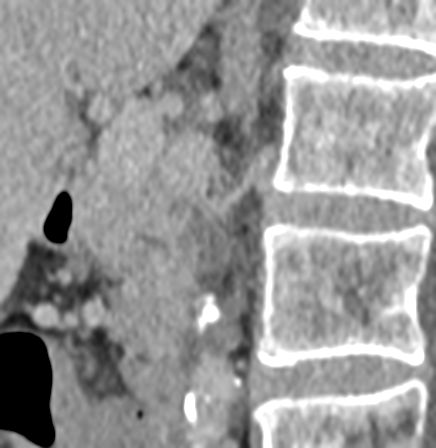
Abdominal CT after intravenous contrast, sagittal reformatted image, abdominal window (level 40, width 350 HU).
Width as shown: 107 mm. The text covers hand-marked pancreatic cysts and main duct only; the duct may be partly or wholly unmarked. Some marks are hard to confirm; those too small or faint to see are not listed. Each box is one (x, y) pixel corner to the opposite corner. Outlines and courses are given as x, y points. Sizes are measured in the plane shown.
FINDINGS: Pancreatic cyst, about 3 mm in this plane. Position of the cyst: (141, 357).
Summary: Cyst in the pancreas.